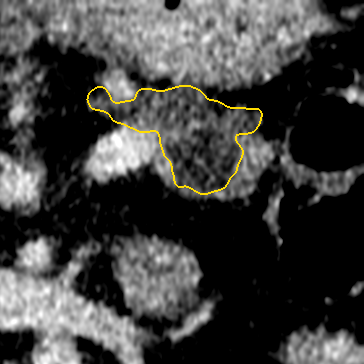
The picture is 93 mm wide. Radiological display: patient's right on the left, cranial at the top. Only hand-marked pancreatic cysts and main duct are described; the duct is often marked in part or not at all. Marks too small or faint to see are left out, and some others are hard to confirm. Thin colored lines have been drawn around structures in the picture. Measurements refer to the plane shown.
Abdominal CT, portal venous phase, coronal reformatted image, averaged over 2 mm, window level 70, width 220 HU.
Description: The structure outlined in yellow is a cystic lesion of the pancreas. A cyst is seen in the pancreas; it measures about 45 by 26 mm here. It measures about 20 HU.
Summary: Pancreatic cyst, up to 45 mm.